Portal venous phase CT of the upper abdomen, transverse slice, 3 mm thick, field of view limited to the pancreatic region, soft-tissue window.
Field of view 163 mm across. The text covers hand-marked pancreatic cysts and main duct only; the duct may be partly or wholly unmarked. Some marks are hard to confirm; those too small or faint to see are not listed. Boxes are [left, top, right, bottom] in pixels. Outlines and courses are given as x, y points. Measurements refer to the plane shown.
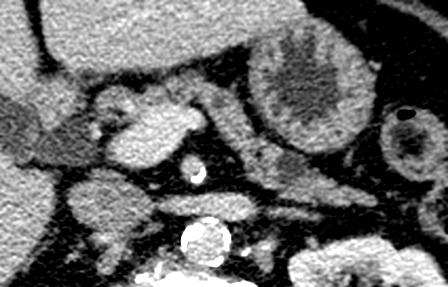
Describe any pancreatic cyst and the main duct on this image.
This slice shows two cysts in the pancreas. From left to right on the picture: The first measures about 6 mm. The second is about 1.3 x 1.2 cm. The attenuation of the second is about 10 HU. First cyst: [212, 94, 226, 110]. Second cyst: [272, 151, 305, 185].